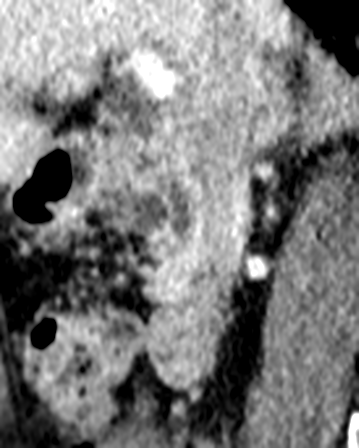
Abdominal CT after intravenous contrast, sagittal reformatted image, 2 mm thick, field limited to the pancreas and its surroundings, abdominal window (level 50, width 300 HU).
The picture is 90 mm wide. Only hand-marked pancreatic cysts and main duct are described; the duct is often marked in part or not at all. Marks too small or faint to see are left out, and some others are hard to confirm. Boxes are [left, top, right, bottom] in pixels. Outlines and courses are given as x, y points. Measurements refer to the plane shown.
A cystic lesion is seen in the pancreas; it measures about 1.8 x 1.1 cm here. Its attenuation is about 20 HU; the surrounding tissue measures about 80 HU. The edge of the cyst runs through 109,184 118,187 129,187 140,195 157,195 167,206 167,215 163,223 147,233 131,230 133,216 129,211 124,209 107,211 97,201 99,190.